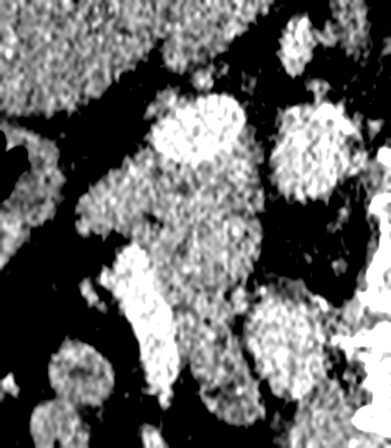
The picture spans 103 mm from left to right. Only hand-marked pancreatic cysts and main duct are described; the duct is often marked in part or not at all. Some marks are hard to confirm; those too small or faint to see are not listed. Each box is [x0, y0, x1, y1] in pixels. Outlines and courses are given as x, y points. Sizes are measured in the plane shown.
Abdominal CT after intravenous contrast, sagittal reformat, field of view limited to the pancreatic region, abdominal window (level 70, width 220 HU).
A cystic lesion is seen in the pancreas; it measures about 6 by 4 mm here. The distance from it to the main pancreatic duct is about 8 mm. The main pancreatic duct is cut across, about 3 mm wide. Cyst: [141, 210, 161, 228]. Main duct: (183, 188).